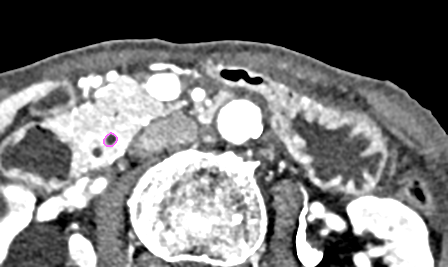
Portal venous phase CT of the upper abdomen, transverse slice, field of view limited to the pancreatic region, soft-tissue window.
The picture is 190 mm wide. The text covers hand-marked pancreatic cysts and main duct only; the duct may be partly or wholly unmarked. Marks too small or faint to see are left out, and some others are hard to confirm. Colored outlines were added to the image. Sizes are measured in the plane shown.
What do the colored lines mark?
The pink outline marks the main pancreatic duct. The main duct crosses this plane, about 5 mm wide.